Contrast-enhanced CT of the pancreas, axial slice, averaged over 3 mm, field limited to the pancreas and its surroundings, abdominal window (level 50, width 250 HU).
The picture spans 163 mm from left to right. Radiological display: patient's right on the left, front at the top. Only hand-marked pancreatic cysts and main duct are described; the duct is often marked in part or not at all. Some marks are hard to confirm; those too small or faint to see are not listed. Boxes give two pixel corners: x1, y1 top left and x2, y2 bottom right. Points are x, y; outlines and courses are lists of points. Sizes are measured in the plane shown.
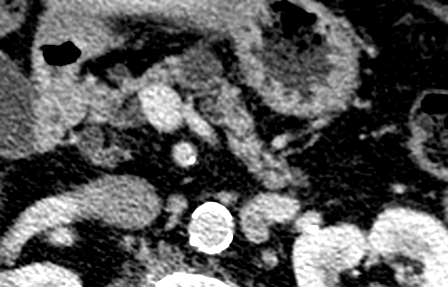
{"cysts": "A cyst is seen in the pancreas; it measures about 1.2 x 1.1 cm here.", "measurements": "It measures about 5 HU.", "position": "Cyst: x1=181 y1=55 x2=210 y2=82.", "impression": "Pancreatic cyst."}